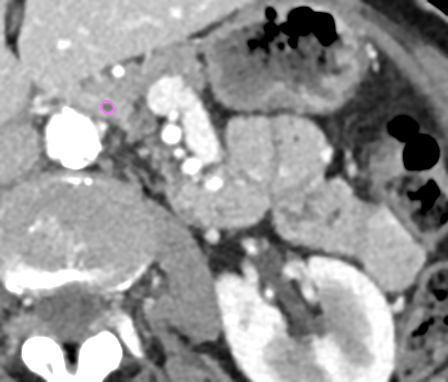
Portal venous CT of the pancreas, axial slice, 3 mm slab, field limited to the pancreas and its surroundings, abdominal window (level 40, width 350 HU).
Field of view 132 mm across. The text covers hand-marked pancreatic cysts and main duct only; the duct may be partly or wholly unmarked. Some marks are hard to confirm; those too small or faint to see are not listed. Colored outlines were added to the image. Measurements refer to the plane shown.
On this image: The structure outlined in pink is the main pancreatic duct. This slice does not pass through a cyst. The main pancreatic duct is cut across, about 3 mm in caliber.
Impression: Main duct up to about 3 mm wide where seen.